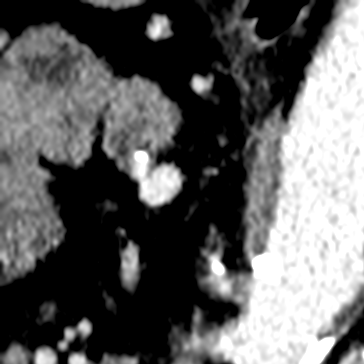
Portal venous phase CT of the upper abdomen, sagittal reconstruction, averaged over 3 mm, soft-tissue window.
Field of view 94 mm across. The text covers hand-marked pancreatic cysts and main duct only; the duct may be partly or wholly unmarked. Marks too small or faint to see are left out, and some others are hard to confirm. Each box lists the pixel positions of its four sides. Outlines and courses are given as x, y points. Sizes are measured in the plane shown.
On this image: There is a pancreatic cyst, measuring about 10 by 5 mm on this plane. The main pancreatic duct is cut across, about 2 mm in diameter. The edge of the cyst runs through (133, 121) (143, 122) (145, 125) (144, 129) (137, 137) (133, 137) (126, 142) (126, 150) (119, 152) (118, 145) (112, 141) (112, 138). Main duct: (141, 105).
Conclusion: Cyst in the pancreas. Main pancreatic duct up to about 2 mm in this view.